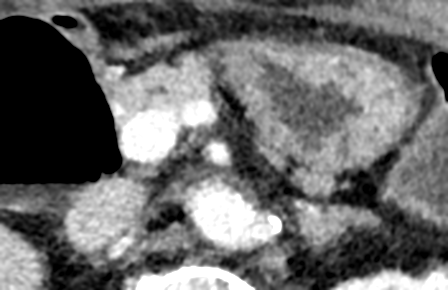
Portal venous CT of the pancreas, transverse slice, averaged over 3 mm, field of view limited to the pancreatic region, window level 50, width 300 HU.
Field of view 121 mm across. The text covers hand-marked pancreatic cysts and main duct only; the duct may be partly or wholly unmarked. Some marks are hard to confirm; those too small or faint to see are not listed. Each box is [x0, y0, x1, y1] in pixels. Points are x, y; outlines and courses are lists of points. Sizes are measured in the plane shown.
The main pancreatic duct is cut across, about 2 mm in diameter. Position of the main duct: (160, 89).